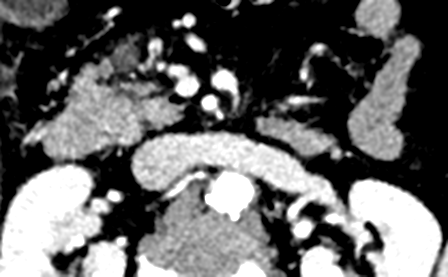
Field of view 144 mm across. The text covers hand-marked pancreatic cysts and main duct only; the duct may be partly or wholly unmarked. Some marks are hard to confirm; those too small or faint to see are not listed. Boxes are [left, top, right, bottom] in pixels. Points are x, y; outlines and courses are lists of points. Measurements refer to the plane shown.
Portal venous CT of the pancreas, transverse slice, soft-tissue window.
- Cysts: There is a pancreatic cystic lesion, measuring about 12 by 9 mm on this slice.
- Measurements: Its attenuation is about 30 HU.
- Position: The edge of the cyst runs through 131,37 135,37 136,39 135,44 139,54 137,62 132,69 119,71 111,61 113,50 116,44.
- Impression: Pancreatic cystic lesion, up to 12 mm.